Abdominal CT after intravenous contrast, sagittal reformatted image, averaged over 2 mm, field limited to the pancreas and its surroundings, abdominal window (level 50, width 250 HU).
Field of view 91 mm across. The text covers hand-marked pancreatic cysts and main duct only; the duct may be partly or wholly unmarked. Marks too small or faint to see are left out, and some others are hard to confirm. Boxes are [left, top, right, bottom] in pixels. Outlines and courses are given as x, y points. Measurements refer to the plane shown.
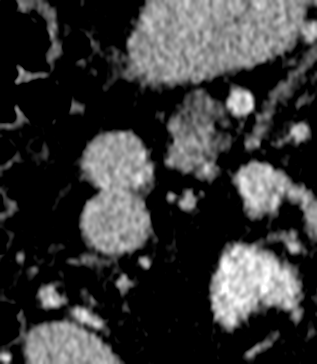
Findings: Pancreatic cyst, about 11 x 8 mm in this plane. Outline of the cyst: 198,99 202,99 205,102 210,115 209,120 203,125 194,126 177,123 174,117 184,110 185,104 190,100.
IMPRESSION: Cyst in the pancreas.